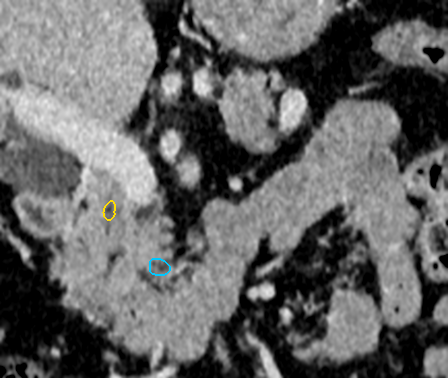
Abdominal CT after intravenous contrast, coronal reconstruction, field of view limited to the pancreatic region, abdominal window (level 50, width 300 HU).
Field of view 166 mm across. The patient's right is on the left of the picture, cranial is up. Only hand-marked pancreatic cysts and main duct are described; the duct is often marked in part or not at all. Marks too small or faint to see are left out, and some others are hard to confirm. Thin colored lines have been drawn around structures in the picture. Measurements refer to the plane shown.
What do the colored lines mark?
The structure outlined in blue is a cystic lesion of the pancreas. The yellow outline marks the main pancreatic duct. Pancreatic cyst, about 8 by 6 mm in this plane. The main duct crosses this plane, about 6 mm wide.